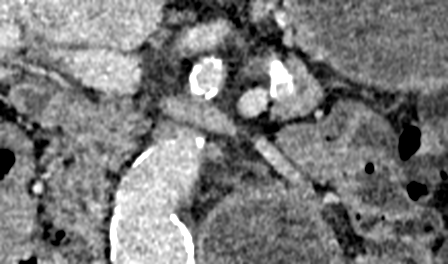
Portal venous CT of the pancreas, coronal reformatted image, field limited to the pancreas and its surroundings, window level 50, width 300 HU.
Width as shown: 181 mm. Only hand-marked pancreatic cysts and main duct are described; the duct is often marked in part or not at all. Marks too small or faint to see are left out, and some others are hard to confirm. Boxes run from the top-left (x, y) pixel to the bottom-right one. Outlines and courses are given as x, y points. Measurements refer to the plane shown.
Description: Two pancreatic cysts are seen on this plane. They are listed from left to right on the picture. The first measures about 7 by 5 mm. The second is about 10 by 9 mm. The main pancreatic duct is cut across, about 4 mm in caliber. First cyst: (75, 123) to (89, 135). Position of the second cyst: (245, 57) to (264, 78). Position of the main duct: (302, 88).
Summary: Two pancreatic cysts in this view. Main pancreatic duct up to about 4 mm in this view.